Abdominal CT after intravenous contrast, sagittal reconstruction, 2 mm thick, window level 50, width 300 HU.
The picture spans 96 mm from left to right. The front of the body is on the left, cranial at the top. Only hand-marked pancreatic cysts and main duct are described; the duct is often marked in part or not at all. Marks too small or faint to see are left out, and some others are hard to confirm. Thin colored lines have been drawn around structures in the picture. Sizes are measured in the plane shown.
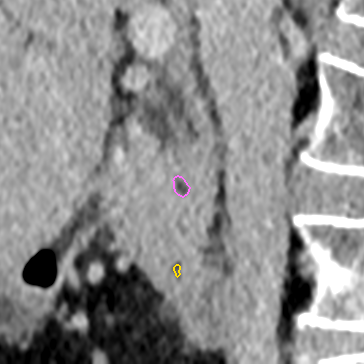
The structure outlined in yellow is a cystic lesion of the pancreas. The pink outline marks the main pancreatic duct. The main duct crosses this plane, about 3 mm wide.